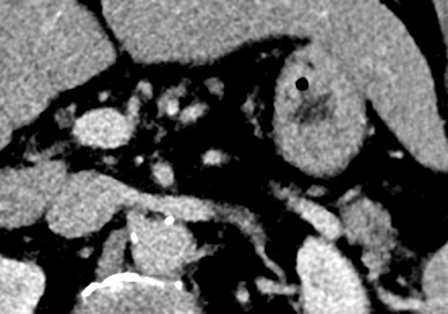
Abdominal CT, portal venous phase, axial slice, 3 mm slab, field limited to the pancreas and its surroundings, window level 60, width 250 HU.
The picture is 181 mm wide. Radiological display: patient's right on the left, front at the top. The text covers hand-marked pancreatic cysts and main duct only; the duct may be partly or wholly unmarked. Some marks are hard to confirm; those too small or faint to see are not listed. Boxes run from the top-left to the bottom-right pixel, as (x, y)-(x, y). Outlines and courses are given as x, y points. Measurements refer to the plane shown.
A single pancreatic lesion appears as two separate cystic areas that join on other planes. They are listed from left to right on the picture. The first measures about 5 mm. The second is about 5 mm. Position of the first part: (375, 230). Second part at (399, 247).